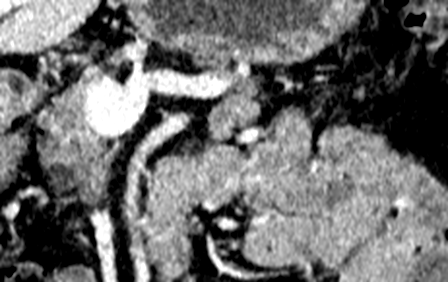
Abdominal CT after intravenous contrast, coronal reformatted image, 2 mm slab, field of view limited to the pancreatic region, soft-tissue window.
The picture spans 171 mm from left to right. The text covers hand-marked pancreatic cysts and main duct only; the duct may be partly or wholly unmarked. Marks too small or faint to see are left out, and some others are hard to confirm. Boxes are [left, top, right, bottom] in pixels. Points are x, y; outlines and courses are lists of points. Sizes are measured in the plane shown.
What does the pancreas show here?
A cystic lesion is seen in the pancreas; it measures about 6 x 4 mm here. Position of the cyst: [90, 41, 103, 51].